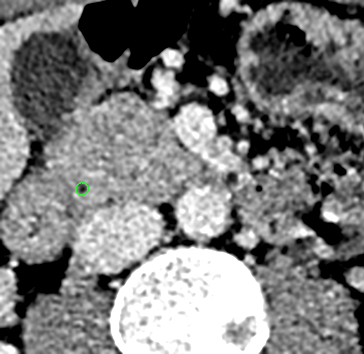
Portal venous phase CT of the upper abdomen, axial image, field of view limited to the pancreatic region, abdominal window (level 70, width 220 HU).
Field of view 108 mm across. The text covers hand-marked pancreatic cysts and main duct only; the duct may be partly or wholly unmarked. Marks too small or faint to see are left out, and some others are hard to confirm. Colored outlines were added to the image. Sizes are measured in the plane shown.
On this image: The green outline marks a pancreatic cyst. Pancreatic cyst, about 3 mm in this plane.
IMPRESSION: Cyst in the pancreas.